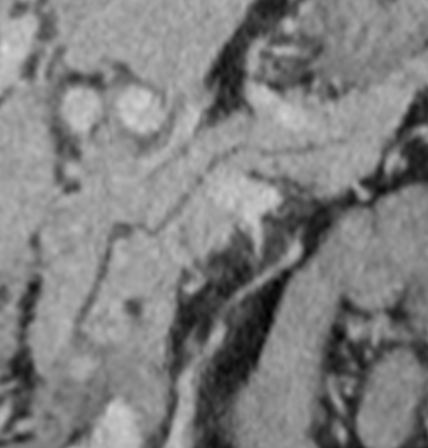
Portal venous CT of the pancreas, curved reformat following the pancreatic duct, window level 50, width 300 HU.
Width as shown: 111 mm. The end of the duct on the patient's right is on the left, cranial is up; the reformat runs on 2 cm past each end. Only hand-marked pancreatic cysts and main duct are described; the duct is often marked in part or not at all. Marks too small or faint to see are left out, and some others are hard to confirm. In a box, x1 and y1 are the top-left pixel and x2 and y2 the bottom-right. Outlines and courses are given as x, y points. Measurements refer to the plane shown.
- Cysts: This reformat shows a cystic lesion in the pancreas, about 7 x 5 mm. On the reformat it is in the left third, caudal to the duct.
- Main duct: The longest visible stretch of the main duct spans about 55 mm, with two further segments on this reformat; it is about 3 mm wide.
- Position: Cyst at x1=124 y1=297 x2=143 y2=322. Course of the first duct segment: 77,342 88,301 101,272 118,232 152,231 183,199. Course of the second duct segment: 196,185 216,160 244,145. Course of the third duct segment: 264,153 298,149 319,146 351,134.
- Impression: Pancreatic cystic lesion. Main duct up to about 3 mm wide where seen.